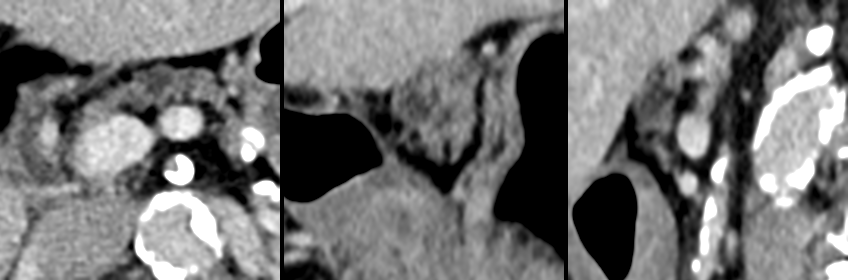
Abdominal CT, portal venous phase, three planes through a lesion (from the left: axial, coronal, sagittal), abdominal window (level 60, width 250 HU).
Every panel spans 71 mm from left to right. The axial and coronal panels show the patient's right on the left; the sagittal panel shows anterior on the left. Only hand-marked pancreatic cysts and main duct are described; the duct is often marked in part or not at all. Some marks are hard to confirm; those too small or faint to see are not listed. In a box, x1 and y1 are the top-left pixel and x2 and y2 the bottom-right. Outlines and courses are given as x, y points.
Description: The three planes cross in a pancreatic cyst. Here it spans about 7 mm from side to side, 6 mm from front to back and 8 mm from top to bottom. Cyst on the axial panel: x1=142 y1=70 x2=169 y2=91. Position of the cyst on the coronal panel: x1=402 y1=91 x2=429 y2=121. Cyst on the sagittal panel at x1=638 y1=91 x2=659 y2=120.
Conclusion: 8 mm cyst in the pancreas.